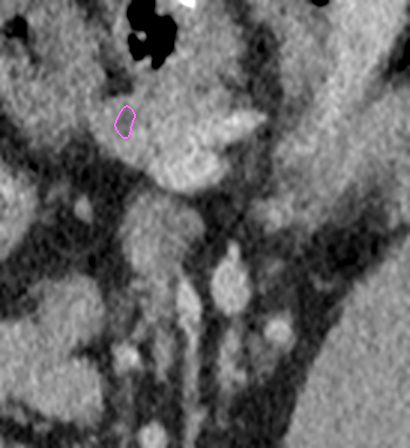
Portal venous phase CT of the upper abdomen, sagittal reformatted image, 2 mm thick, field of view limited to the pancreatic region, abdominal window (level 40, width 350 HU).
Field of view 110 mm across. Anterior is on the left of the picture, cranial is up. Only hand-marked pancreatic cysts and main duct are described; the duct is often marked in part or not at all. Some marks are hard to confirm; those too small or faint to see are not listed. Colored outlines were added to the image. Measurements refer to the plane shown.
Description: The structure outlined in pink is a cystic lesion of the pancreas. There is a pancreatic cystic lesion, measuring about 8 by 4 mm on this plane.
Impression: Cystic lesion in the pancreas.